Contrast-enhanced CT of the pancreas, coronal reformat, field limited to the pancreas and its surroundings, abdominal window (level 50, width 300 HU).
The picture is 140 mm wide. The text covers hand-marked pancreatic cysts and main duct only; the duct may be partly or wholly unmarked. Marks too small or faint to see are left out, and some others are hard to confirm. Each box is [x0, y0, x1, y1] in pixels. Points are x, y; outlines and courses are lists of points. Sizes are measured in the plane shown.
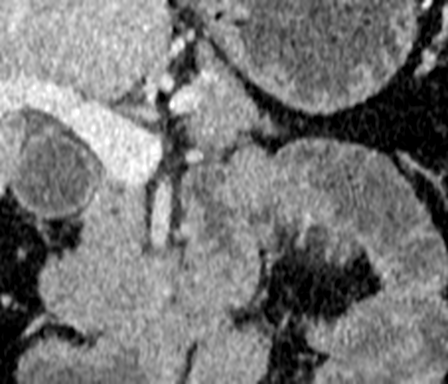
Description: A cyst is seen in the pancreas; it measures about 4 mm here. The main pancreatic duct is cut across, about 3 mm in diameter. Position of the cyst: (119, 188). Position of the main duct: (114, 211).
Summary: Cyst in the pancreas. Main pancreatic duct up to about 3 mm in this view.